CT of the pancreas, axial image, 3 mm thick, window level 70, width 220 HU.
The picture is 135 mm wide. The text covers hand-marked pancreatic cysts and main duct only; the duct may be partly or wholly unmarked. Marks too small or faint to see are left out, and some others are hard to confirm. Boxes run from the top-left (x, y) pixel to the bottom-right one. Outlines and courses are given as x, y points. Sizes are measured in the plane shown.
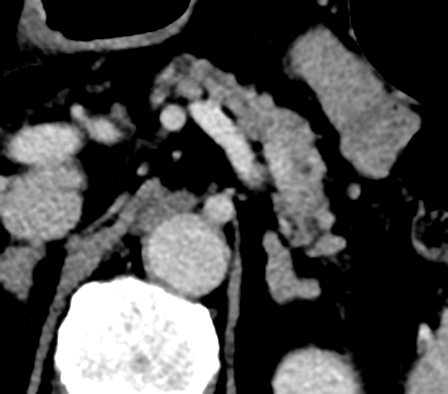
- Cysts: This slice shows two cystic lesions in the pancreas. From left to right on the picture: The first is about 7 x 6 mm. The second measures about 3 mm.
- Main duct: A 10 mm stretch of the main pancreatic duct lies in the plane, about 3 mm in diameter.
- Position: First cyst at (173, 56) to (190, 77). Position of the second cyst: (306, 169). Course of the main duct: 211,75 227,86.
- Impression: Two pancreatic cysts in this view. Main duct up to about 3 mm wide where seen.